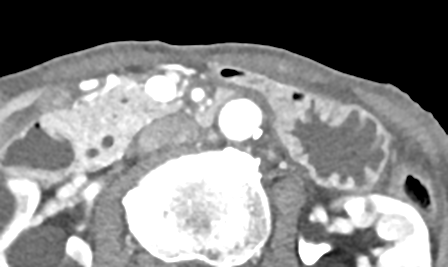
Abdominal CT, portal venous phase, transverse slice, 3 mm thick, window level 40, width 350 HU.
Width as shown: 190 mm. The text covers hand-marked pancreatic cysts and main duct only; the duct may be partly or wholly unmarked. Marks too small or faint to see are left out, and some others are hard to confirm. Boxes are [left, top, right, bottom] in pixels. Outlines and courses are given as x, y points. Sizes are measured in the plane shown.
Findings: This slice shows a cystic lesion in the pancreas, about 3 mm. The main duct crosses this plane, about 5 mm wide. Cyst: (123, 99). Position of the main duct: (107, 141).
Conclusion: Cystic lesion in the pancreas. Main pancreatic duct up to about 5 mm in this view.